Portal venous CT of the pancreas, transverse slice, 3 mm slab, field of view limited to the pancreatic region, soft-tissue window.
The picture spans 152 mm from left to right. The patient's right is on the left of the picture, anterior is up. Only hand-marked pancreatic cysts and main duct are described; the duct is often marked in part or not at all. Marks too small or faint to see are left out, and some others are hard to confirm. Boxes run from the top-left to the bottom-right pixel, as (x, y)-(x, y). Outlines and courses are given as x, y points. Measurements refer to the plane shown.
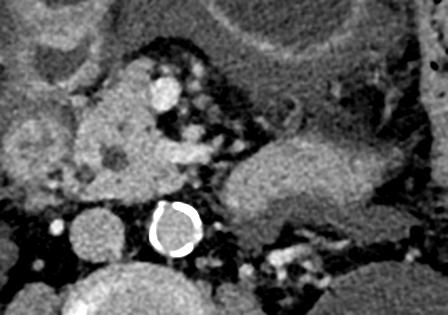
{"cysts": "There is a pancreatic cystic lesion, measuring about 12 by 9 mm on this slice.", "measurements": "It measures about 5 HU. It lies about 5 mm from the main duct.", "main duct": "The main pancreatic duct is cut across, about 4 mm in diameter.", "position": "Cyst at (100, 145)-(128, 171). Position of the main duct: (122, 125).", "impression": "Cystic lesion in the pancreas. Main pancreatic duct up to about 4 mm in this view."}